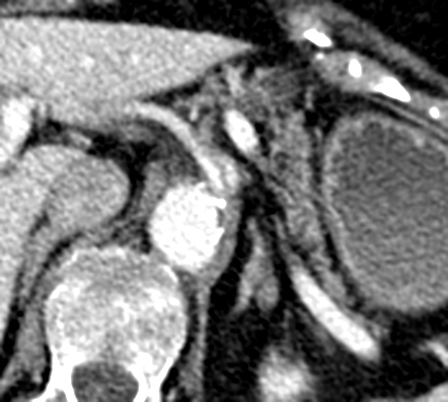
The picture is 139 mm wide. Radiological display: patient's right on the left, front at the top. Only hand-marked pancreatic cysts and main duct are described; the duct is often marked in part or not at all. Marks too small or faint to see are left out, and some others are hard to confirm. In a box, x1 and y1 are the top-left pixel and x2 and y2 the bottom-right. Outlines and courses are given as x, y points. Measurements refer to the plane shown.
Abdominal CT, portal venous phase, axial slice, averaged over 3 mm, window level 50, width 300 HU.
Findings: This slice shows a cyst in the pancreas, about 12 x 10 mm. It measures about -5 HU. Cyst: x1=260 y1=68 x2=297 y2=99.
Conclusion: Pancreatic cyst.